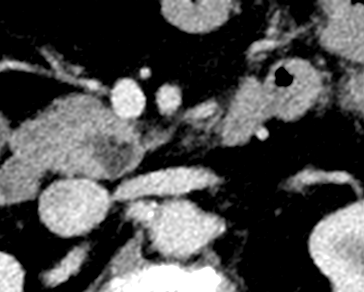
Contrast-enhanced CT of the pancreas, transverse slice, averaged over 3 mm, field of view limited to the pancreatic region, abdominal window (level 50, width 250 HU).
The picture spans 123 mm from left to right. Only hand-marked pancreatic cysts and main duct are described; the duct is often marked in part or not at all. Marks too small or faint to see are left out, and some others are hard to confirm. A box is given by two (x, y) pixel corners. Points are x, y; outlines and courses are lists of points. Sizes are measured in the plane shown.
On this image: Pancreatic cystic lesion, about 1.6 x 1.4 cm in this plane. It measures about 15 HU. Position of the cyst: (92, 133)-(133, 175).
Impression: Pancreatic cystic lesion.